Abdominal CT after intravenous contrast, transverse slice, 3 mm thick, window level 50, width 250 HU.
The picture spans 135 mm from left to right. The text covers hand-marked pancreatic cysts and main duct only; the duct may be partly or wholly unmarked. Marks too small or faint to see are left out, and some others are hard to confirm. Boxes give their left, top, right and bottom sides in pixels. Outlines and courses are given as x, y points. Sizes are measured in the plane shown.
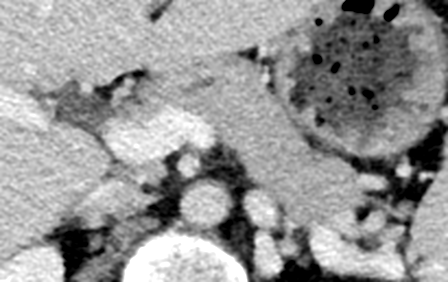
- Main duct: The main pancreatic duct runs in this plane for about 9 mm, about 3 mm in diameter.
- Position: The main duct runs through (192, 89) (209, 81).
- Impression: Main duct up to about 3 mm wide where seen.